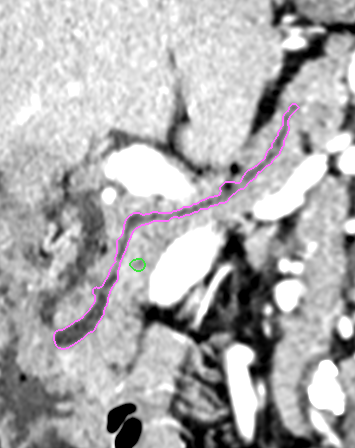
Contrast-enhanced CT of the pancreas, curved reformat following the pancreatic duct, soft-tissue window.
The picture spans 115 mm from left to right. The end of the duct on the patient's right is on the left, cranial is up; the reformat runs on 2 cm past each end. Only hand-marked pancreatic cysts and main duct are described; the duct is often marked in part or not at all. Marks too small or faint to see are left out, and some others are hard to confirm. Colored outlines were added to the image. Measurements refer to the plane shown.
- Outlines: The structure outlined in green is a cystic lesion of the pancreas. The pink outline marks the main pancreatic duct.
- Cysts: There is a pancreatic cystic lesion, measuring about 4 mm on this reformat. On the reformat it is in the middle third, caudal to the duct.
- Measurements: The distance from it to the main pancreatic duct is about 4 mm.
- Main duct: The main duct can be followed for about 115 mm on this reformat, 2 to 5 mm in caliber.
- Impression: Cystic lesion in the pancreas. Main duct up to about 5 mm wide where seen.